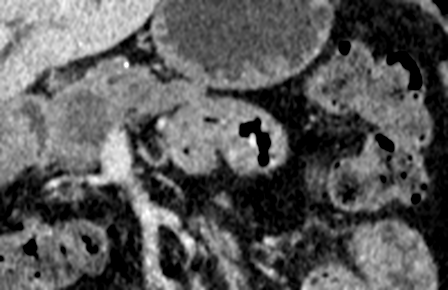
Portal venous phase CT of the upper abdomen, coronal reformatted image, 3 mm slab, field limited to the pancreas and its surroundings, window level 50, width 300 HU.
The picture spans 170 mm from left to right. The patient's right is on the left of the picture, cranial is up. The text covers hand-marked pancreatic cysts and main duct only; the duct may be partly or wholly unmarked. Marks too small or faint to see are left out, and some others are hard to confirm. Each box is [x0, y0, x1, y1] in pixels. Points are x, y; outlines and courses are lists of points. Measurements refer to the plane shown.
On this image: There is a pancreatic cyst, measuring about 2.3 x 2.0 cm on this plane. Its attenuation is about 35 HU. Position of the cyst: [63, 89, 110, 142].
Conclusion: Cyst in the pancreas.